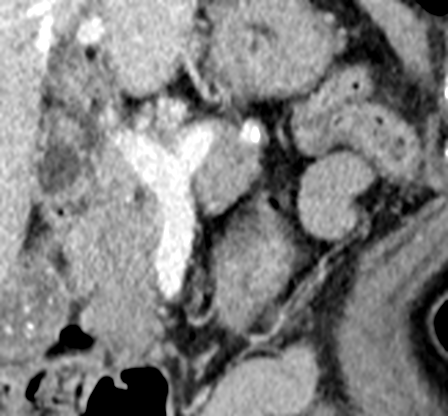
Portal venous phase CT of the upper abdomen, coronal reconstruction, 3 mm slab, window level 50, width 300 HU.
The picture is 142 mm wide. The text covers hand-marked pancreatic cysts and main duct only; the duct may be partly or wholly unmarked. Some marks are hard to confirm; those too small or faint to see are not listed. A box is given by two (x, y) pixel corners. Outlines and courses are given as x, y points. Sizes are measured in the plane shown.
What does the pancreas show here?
This plane does not pass through a cyst. The main pancreatic duct meets this plane in two places, about 4 mm in caliber. First duct segment at (140, 194). Position of the second duct segment: (239, 159).